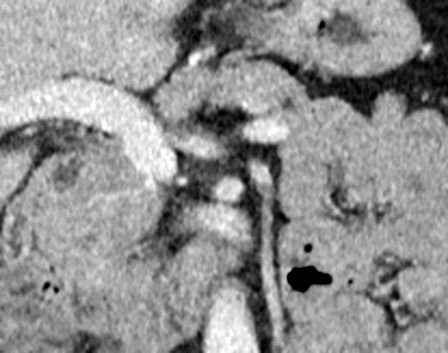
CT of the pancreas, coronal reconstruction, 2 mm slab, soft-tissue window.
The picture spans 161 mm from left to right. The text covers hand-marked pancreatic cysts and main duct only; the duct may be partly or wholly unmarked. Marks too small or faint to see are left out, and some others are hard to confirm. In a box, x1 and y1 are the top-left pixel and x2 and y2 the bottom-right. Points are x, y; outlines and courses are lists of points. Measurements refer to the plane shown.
- Cysts: Pancreatic cystic lesion, about 4 mm in this plane.
- Position: Cyst: (287, 104).
- Impression: Pancreatic cystic lesion.